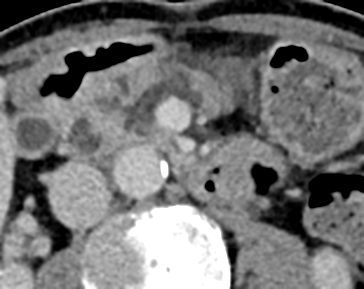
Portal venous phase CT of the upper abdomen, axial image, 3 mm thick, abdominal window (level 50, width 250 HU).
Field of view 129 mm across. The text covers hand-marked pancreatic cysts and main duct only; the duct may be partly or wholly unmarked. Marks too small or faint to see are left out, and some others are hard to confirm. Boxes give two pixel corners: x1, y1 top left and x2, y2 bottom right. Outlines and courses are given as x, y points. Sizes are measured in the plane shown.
A single pancreatic lesion appears as four separate cystic areas that join on other planes. From left to right on the picture: The first measures about 12 x 8 mm. The second is about 7 by 4 mm. The third is about 2.9 x 1.2 cm. The fourth is about 13 x 5 mm. First part: x1=73 y1=121 x2=97 y2=152. Second part: x1=117 y1=77 x2=128 y2=94. The edge of the third part runs through 175,73 181,73 187,78 189,87 200,95 201,102 195,106 180,97 174,95 168,96 158,104 149,121 141,122 136,129 125,128 124,110 126,107 132,104 142,92 170,78. Outline of the fourth part: 179,47 197,59 199,64 193,66 178,59 165,59 168,55 173,54.